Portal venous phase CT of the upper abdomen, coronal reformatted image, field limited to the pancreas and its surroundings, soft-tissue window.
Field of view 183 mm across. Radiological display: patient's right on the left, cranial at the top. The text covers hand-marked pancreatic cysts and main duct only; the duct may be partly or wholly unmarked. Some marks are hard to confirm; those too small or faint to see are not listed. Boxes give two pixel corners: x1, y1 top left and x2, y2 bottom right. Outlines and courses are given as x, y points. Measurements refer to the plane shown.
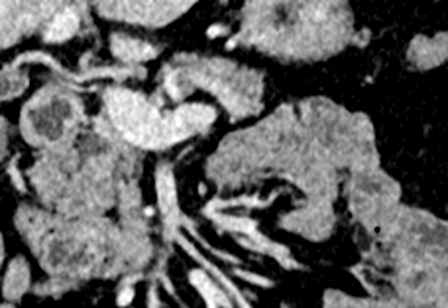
{"cysts": "There is a pancreatic cyst, measuring about 1.6 x 1.1 cm on this plane.", "measurements": "Its attenuation is about 20 HU; the surrounding tissue measures about 85 HU. It lies about 3 mm from the main duct.", "main duct": "The main duct is cut in two separate segments on this plane, about 3 mm wide.", "position": "Position of the cyst: x1=77 y1=132 x2=111 y2=161. Position of the first duct segment: (121, 158). Second duct segment at (234, 82).", "impression": "Cyst in the pancreas. Main pancreatic duct up to about 3 mm in this view."}